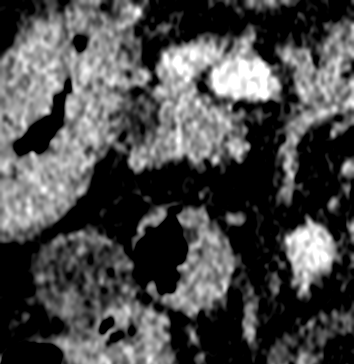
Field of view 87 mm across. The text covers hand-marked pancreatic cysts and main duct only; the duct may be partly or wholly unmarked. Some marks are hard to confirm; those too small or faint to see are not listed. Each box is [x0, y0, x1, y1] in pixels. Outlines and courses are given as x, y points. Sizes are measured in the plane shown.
Portal venous phase CT of the upper abdomen, sagittal reformat, field of view limited to the pancreatic region, abdominal window (level 70, width 220 HU).
On this image: A cyst is seen in the pancreas; it measures about 12 by 9 mm here. It measures about 5 HU. Outline of the cyst: 139,95 151,96 158,105 158,125 146,141 131,139 125,132 127,106 132,98.
IMPRESSION: Pancreatic cyst.